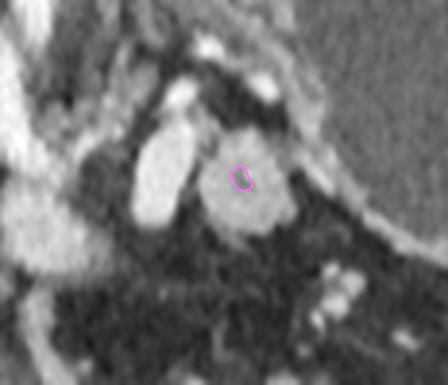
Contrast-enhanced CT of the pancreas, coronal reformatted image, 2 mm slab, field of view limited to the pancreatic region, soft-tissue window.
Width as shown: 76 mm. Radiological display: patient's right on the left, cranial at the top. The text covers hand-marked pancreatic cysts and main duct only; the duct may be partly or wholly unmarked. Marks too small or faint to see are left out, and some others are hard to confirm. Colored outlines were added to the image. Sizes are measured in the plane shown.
Description: The pink outline marks the main pancreatic duct. This plane does not pass through a cyst. The main pancreatic duct is cut across, about 2 mm wide.
IMPRESSION: Main pancreatic duct up to about 2 mm in this view.